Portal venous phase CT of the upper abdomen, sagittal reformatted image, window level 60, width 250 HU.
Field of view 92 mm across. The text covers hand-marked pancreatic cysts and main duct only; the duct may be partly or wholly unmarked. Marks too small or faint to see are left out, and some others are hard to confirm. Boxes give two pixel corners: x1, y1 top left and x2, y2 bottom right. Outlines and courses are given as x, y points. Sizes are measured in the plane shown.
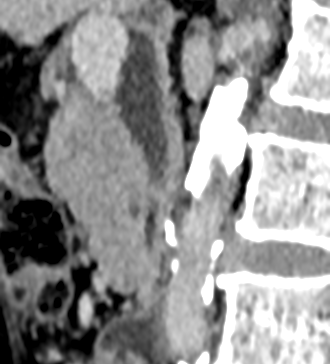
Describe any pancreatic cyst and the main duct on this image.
A cyst is seen in the pancreas; it measures about 5 mm here. The main pancreatic duct runs in this plane for about 12 mm, about 3 mm in caliber. Cyst at (133, 208). The main duct runs through 149,236 152,205.